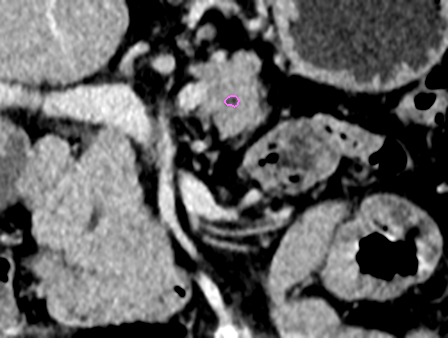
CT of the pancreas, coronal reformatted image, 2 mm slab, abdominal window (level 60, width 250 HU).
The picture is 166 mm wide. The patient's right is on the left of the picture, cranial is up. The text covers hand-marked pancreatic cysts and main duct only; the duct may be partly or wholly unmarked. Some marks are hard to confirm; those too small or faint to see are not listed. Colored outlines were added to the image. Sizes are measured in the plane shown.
On this image: The structure outlined in pink is the main pancreatic duct. The main pancreatic duct is cut across, about 3 mm in diameter.
IMPRESSION: Main pancreatic duct up to about 3 mm in this view.